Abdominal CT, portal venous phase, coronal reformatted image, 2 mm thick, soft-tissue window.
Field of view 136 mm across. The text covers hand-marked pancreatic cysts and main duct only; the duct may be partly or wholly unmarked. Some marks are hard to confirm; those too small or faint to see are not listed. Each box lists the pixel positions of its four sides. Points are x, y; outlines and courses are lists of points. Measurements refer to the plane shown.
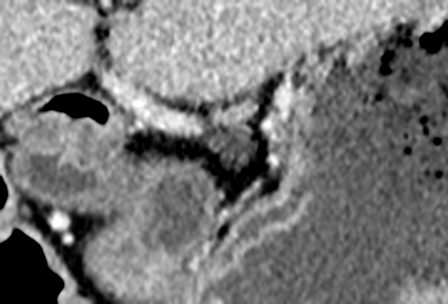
On this image: This plane shows a cystic lesion in the pancreas, about 12 by 9 mm. Its attenuation is about 5 HU. The edge of the cyst runs through (219, 124) (231, 131) (246, 135) (248, 138) (248, 147) (243, 153) (229, 158) (214, 147) (210, 140) (210, 136) (213, 127).
IMPRESSION: Cystic lesion in the pancreas.